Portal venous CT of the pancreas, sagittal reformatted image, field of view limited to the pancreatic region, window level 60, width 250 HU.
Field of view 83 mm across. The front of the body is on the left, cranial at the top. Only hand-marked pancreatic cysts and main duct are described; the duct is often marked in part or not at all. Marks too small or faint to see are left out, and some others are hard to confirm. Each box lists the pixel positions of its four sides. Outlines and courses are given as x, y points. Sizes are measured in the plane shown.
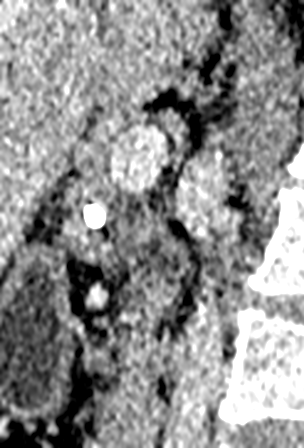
Pancreatic cystic lesion, about 11 by 9 mm in this plane. It measures about 20 HU. Outline of the cyst: (154, 239) (160, 241) (163, 252) (168, 259) (171, 260) (174, 258) (176, 262) (169, 263) (164, 270) (155, 267) (147, 274) (138, 265) (137, 260) (144, 246).